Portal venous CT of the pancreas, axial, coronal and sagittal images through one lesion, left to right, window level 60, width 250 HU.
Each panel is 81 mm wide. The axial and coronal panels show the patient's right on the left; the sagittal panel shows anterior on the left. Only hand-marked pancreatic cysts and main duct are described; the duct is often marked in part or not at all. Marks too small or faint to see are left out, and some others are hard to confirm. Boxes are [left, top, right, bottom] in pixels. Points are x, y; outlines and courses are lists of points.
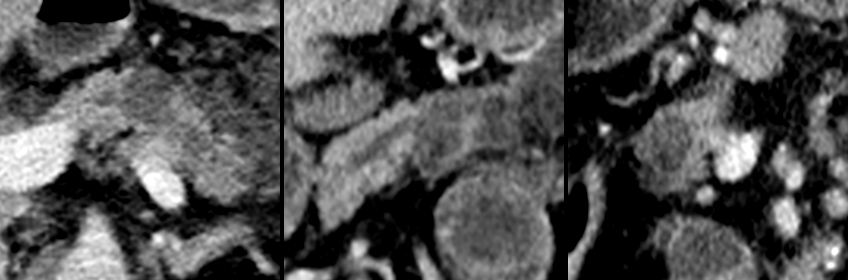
Pancreatic cystic lesion, seen in three planes. Dimensions on these planes: 16 (transverse) x 19 (AP) x 21 (craniocaudal) mm. It measures about 20 HU. The main duct can be seen on the axial and coronal panels, about 4 mm wide. The lesion lies less than 1 mm from the main pancreatic duct. Cyst on the axial panel: [119, 61, 172, 124]. Cyst on the coronal panel at [406, 103, 461, 170]. Position of the cyst on the sagittal panel: [632, 118, 691, 189].